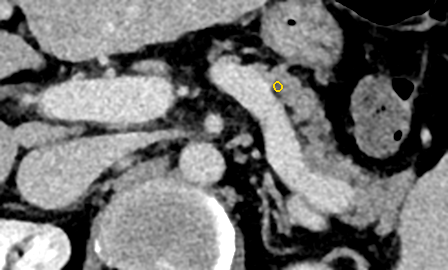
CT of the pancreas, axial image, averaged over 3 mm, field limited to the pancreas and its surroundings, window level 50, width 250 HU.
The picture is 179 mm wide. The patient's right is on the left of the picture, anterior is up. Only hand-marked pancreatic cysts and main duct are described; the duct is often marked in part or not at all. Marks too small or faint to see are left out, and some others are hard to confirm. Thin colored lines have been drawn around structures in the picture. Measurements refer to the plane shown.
- Outlines: The yellow outline marks a pancreatic cyst.
- Cysts: Pancreatic cyst, about 3 mm in this plane.
- Impression: Pancreatic cyst.